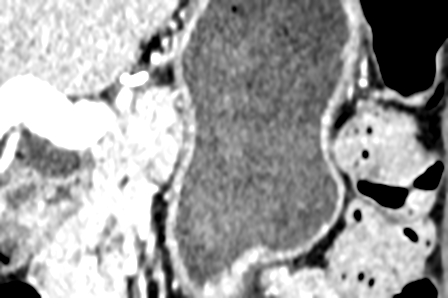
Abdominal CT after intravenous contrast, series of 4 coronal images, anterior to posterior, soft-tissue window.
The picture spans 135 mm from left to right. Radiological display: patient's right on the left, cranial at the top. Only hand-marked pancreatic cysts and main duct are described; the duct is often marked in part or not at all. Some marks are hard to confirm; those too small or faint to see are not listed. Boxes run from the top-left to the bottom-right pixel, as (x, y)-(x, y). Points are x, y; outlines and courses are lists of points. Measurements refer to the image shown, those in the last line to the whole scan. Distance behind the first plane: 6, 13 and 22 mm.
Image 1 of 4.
A cyst is seen in the pancreas; it measures about 11 x 8 mm here. It measures about 120 HU, against about 175 HU in the tissue around it. The main duct crosses this plane, about 3 mm in caliber. Cyst at (94, 224)-(122, 257). Position of the main duct: (124, 180).
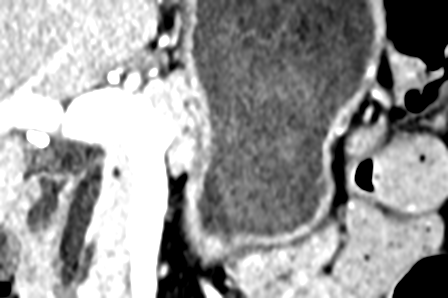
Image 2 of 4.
This plane does not pass through a cyst. The main duct is cut in two separate segments on this plane, about 2 mm wide. First duct segment: (116, 171). Second duct segment: (186, 129).
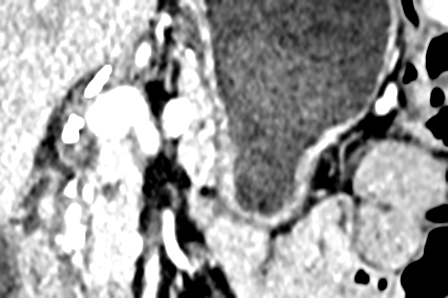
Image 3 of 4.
A cyst is seen in the pancreas; it measures about 5 mm here. The main pancreatic duct is cut across, about 2 mm in diameter. Position of the cyst: (108, 190). Main duct: (201, 123).
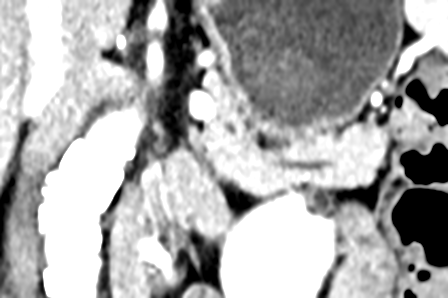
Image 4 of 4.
No pancreatic cyst is seen on this plane. The main pancreatic duct meets this plane in two places, about 2 mm in diameter. Position of the first duct segment: (229, 127). The second duct segment runs through (284, 164) (322, 164).
Conclusion: Two pancreatic cysts; the largest measures up to 16 mm. Main pancreatic duct up to about 3 mm.